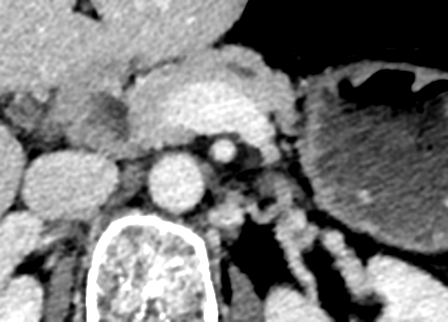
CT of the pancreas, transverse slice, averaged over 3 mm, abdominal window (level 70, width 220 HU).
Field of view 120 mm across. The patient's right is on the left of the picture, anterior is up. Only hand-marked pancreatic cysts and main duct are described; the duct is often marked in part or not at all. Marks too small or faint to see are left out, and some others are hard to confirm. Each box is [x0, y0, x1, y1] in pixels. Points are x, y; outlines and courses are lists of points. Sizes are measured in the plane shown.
Description: This slice does not pass through a cyst. The main pancreatic duct is cut across, about 3 mm in caliber. Main duct: (247, 72).
IMPRESSION: Main duct up to about 3 mm wide where seen.